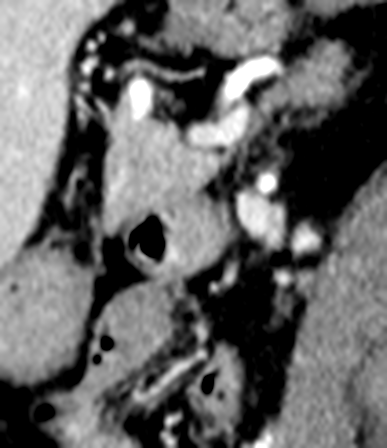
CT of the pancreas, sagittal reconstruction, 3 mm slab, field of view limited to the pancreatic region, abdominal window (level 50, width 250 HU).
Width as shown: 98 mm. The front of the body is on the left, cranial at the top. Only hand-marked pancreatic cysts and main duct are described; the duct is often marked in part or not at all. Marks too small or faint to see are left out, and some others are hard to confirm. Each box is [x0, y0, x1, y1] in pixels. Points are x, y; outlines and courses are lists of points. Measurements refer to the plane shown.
This plane does not pass through a cyst. The main duct crosses this plane, about 2 mm wide. Main duct at (134, 162).